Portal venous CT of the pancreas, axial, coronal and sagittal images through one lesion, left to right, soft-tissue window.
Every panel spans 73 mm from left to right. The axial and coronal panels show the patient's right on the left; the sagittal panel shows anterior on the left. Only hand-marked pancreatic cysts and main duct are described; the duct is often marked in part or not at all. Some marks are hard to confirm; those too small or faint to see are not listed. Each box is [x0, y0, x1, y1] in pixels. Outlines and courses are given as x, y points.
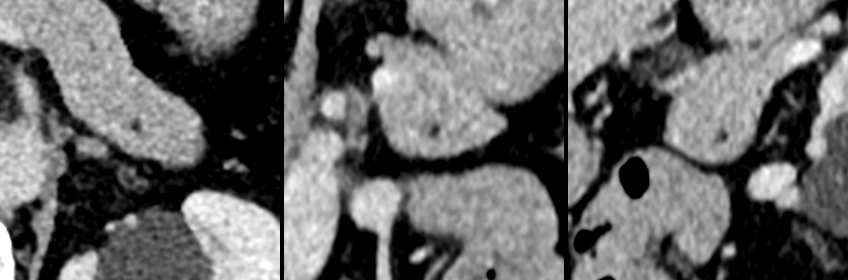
- Lesion: Pancreatic cystic lesion, seen in three planes. On these planes it measures about 3 mm transverse, 4 mm anteroposterior and 4 mm craniocaudal.
- Position: Cyst on the axial panel: (135, 123). Cyst on the coronal panel: (433, 132). Cyst on the sagittal panel: (722, 135).
- Impression: Pancreatic cystic lesion, up to 4 mm.